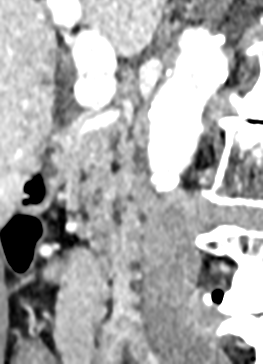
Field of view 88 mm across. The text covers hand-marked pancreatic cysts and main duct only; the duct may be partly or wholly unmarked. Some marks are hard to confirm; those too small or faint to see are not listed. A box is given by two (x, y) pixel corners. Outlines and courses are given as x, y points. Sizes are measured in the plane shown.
Portal venous CT of the pancreas, sagittal reformat, abdominal window (level 50, width 300 HU).
FINDINGS: This plane shows a cyst in the pancreas, about 4 mm. The main pancreatic duct is cut across, about 4 mm in caliber. Cyst at (83, 176). Main duct at (117, 212).
Impression: 4 mm cyst in the pancreas. Main duct up to about 4 mm wide where seen.